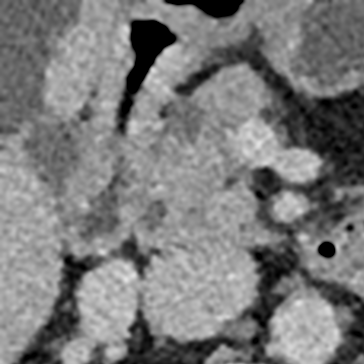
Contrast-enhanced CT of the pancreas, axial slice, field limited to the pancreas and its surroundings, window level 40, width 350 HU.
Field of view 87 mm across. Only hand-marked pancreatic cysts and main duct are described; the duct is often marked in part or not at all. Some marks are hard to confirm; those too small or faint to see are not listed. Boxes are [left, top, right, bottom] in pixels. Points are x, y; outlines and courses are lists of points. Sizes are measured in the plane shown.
Description: A cyst is seen in the pancreas; it measures about 1.1 x 1.0 cm here. Its attenuation is about 15 HU. Position of the cyst: [164, 98, 202, 142].
Impression: Cyst in the pancreas.